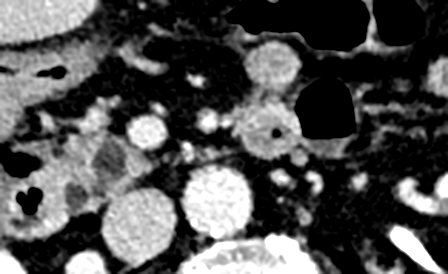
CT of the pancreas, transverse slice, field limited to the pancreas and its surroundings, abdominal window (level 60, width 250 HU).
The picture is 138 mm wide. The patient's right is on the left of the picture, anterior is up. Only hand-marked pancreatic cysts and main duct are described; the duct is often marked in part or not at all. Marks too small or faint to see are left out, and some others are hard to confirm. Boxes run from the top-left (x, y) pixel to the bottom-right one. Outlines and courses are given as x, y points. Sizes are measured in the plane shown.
On this image: Pancreatic cyst, about 13 x 11 mm in this plane. Its attenuation is about 5 HU. Position of the cyst: (92, 142) to (125, 181).
Impression: Pancreatic cyst.